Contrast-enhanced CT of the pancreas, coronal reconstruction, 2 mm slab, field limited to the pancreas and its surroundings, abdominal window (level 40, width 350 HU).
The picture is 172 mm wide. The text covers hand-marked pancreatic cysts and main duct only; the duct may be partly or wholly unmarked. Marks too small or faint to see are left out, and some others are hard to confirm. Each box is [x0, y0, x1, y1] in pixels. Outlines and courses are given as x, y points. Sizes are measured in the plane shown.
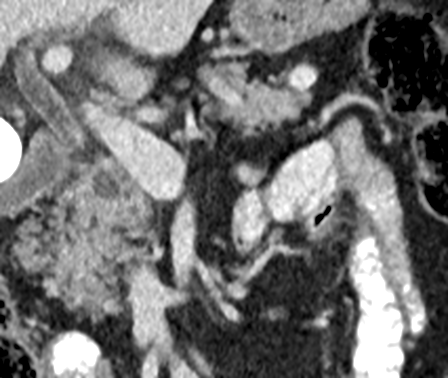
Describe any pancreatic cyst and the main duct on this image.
A cystic lesion is seen in the pancreas; it measures about 13 by 9 mm here. It measures about 20 HU, against about 85 HU in the tissue around it. The main duct crosses this plane, about 2 mm in caliber. Position of the cyst: [92, 169, 118, 200]. Position of the main duct: (127, 194).